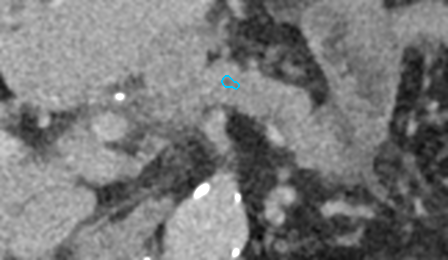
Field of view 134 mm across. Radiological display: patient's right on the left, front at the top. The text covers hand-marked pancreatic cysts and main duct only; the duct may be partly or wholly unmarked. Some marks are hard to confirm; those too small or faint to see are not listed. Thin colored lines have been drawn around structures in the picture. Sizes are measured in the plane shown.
Portal venous phase CT of the upper abdomen, transverse slice, field of view limited to the pancreatic region, abdominal window (level 40, width 350 HU).
The blue outline marks the main pancreatic duct. No pancreatic cyst is seen on this slice. The main duct crosses this plane, about 2 mm in caliber.